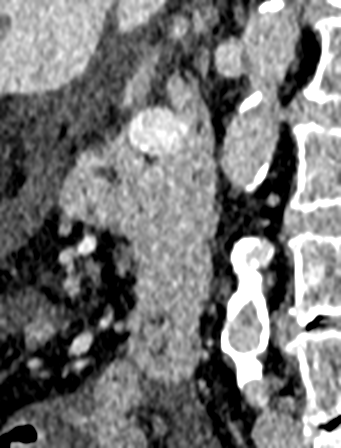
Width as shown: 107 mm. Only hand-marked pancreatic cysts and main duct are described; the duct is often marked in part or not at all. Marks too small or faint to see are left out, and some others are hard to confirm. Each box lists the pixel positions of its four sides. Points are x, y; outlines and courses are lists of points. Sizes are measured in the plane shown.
Abdominal CT after intravenous contrast, sagittal reformatted image, window level 60, width 250 HU.
Findings: This plane does not pass through a cyst. The main pancreatic duct is cut across, about 4 mm wide. Main duct at (109, 172).
Summary: Main pancreatic duct up to about 4 mm in this view.